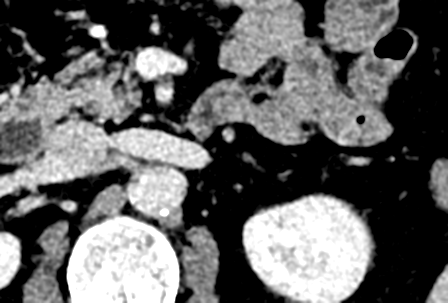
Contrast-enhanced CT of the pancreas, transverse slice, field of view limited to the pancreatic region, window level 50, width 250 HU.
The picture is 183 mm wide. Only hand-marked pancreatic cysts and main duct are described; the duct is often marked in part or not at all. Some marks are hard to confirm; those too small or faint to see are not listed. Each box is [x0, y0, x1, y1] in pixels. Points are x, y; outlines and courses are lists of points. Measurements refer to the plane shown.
On this image: This slice does not pass through a cyst. The main duct crosses this plane, about 3 mm wide. Main duct: (129, 105).
Impression: Main pancreatic duct up to about 3 mm in this view.